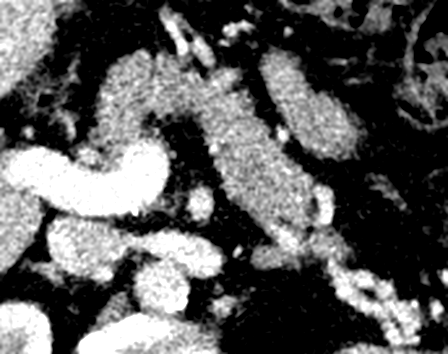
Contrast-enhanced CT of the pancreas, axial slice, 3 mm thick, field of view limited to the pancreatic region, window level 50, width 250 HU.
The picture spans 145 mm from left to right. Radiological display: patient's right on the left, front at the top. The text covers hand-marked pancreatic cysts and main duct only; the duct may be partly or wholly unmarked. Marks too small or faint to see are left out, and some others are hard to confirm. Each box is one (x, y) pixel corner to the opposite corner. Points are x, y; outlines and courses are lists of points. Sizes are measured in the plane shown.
The main pancreatic duct runs in this plane for about 15 mm, about 3 mm wide. Course of the main duct: 253,159 276,187.